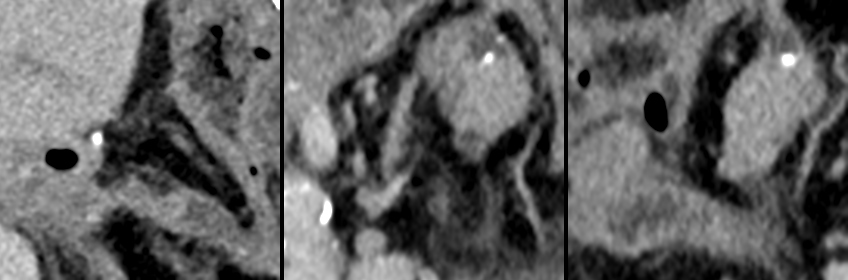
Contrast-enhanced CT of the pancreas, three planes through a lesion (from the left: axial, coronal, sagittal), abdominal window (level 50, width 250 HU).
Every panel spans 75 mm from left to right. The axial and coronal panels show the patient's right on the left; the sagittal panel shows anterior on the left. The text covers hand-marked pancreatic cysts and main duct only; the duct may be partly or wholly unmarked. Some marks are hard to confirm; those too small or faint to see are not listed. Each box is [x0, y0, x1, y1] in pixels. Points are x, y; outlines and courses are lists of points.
{"lesion": "The three planes cross in a pancreatic cystic lesion. Here it spans about 11 mm from side to side, 9 mm from front to back and 6 mm from top to bottom. Its longest diameter on these planes runs obliquely and is about 13 mm.", "position": "The edge of the cyst on the axial panel runs through 194,203 204,203 216,209 229,222 230,233 228,235 221,235 211,225 195,220 189,212 190,206. Cyst on the coronal panel: [473, 37, 509, 59]. Cyst on the sagittal panel: [770, 37, 792, 59].", "impression": "Pancreatic cystic lesion, up to 13 mm."}